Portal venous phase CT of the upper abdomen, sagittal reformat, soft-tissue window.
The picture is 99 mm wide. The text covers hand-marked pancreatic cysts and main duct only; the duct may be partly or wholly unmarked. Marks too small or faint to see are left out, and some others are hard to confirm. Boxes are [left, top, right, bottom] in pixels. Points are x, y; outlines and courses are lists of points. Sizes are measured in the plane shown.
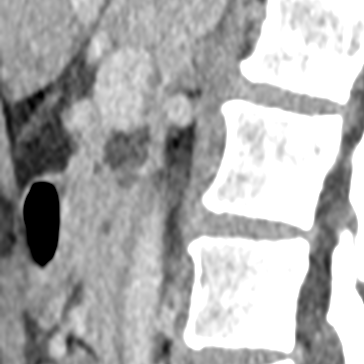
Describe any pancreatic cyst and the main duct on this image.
This plane shows three cystic areas. They are listed from left to right, the upper first where one lies above another. The first is about 5 mm. The second measures about 15 x 12 mm. The third measures about 5 mm. The second and third are parts of one lesion that join on other planes. The second measures about 20 HU, against about 95 HU in the tissue around it. The main duct crosses this plane, about 3 mm wide. First area: [98, 218, 110, 234]. The edge of the second area runs through 141,126 147,127 150,137 147,144 145,161 140,166 134,168 124,166 114,169 107,165 103,159 103,155 111,133 114,130 131,133. Position of the third area: (126, 181). Main duct: (97, 166).